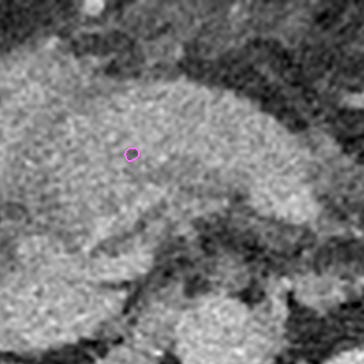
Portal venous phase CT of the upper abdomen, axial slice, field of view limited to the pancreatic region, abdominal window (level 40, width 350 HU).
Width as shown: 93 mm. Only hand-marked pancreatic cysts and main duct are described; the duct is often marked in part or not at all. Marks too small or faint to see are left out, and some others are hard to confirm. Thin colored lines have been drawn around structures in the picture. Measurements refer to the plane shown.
Description: The pink outline marks a pancreatic cyst. There is a pancreatic cystic lesion, measuring about 3 mm on this slice.
Impression: Cystic lesion in the pancreas.